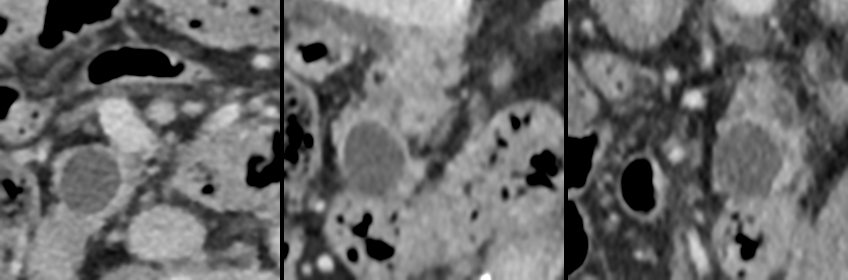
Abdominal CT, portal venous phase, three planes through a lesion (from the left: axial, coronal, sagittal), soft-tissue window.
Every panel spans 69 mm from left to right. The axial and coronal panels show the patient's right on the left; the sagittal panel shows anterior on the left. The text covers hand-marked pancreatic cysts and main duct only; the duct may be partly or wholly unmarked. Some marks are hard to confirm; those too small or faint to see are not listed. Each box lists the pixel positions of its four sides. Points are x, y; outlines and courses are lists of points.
FINDINGS: The three planes cross in a pancreatic cyst. Dimensions on these planes: 16 (transverse) x 17 (AP) x 19 (craniocaudal) mm. Its volume is about 2.5 mL. It measures about 5 HU. Cyst on the axial panel: left=59, top=148, right=121, bottom=216. Cyst on the coronal panel at left=344, top=122, right=404, bottom=197. Position of the cyst on the sagittal panel: left=716, top=122, right=783, bottom=198.
Summary: Pancreatic cyst, up to 19 mm.